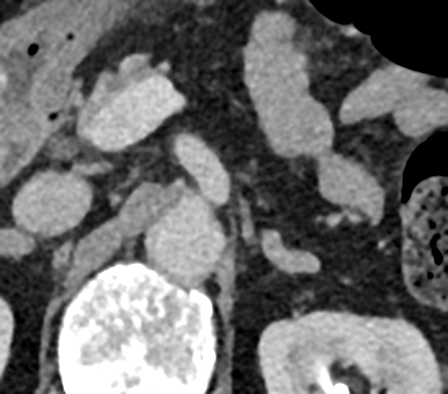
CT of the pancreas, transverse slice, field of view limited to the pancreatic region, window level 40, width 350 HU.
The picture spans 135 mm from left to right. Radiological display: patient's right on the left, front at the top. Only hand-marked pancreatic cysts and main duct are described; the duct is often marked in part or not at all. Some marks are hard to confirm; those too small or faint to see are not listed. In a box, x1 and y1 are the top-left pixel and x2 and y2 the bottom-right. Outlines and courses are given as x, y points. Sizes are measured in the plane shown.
Description: A cyst is seen in the pancreas; it measures about 4 mm here. The main duct crosses this plane, about 3 mm in diameter. Cyst at (140, 67). Position of the main duct: (112, 86).
Summary: Pancreatic cyst. Main duct up to about 3 mm wide where seen.